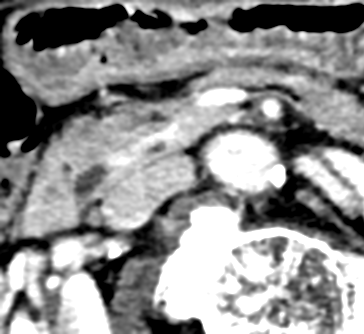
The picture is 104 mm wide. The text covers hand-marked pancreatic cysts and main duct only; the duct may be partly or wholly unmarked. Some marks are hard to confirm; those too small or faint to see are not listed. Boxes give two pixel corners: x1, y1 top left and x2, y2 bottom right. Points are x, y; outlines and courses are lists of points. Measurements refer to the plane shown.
Portal venous phase CT of the upper abdomen, transverse slice, averaged over 3 mm, field of view limited to the pancreatic region, window level 60, width 250 HU.
A cystic lesion is seen in the pancreas; it measures about 3 mm here. Cyst at (66, 168).